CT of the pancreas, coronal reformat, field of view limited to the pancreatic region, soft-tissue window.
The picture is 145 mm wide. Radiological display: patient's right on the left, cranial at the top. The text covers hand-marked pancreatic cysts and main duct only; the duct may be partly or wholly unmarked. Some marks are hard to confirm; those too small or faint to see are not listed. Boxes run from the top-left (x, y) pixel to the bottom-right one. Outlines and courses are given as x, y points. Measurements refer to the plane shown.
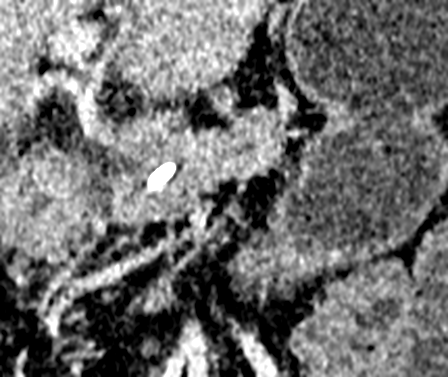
Description: No pancreatic cyst is seen on this plane. The main pancreatic duct runs in this plane for about 8 mm, about 2 mm in diameter. The main duct runs through 238,150 252,145.
Conclusion: Main pancreatic duct up to about 2 mm in this view.